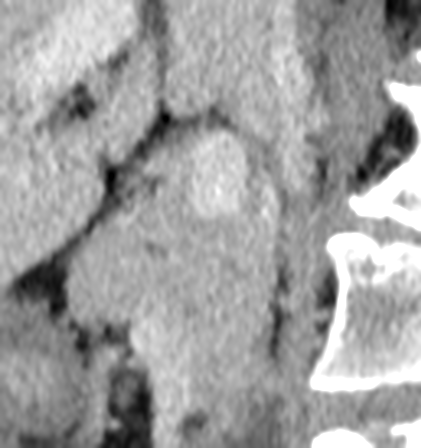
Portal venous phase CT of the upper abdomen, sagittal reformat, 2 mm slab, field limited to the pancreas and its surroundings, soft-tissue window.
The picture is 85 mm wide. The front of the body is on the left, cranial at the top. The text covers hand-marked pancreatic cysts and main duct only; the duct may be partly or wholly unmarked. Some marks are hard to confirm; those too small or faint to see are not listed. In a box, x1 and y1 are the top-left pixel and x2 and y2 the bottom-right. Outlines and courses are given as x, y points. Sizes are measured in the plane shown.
Description: This plane does not pass through a cyst. The main pancreatic duct is cut across, about 2 mm in caliber. Main duct at (151, 248).
Impression: Main pancreatic duct up to about 2 mm in this view.